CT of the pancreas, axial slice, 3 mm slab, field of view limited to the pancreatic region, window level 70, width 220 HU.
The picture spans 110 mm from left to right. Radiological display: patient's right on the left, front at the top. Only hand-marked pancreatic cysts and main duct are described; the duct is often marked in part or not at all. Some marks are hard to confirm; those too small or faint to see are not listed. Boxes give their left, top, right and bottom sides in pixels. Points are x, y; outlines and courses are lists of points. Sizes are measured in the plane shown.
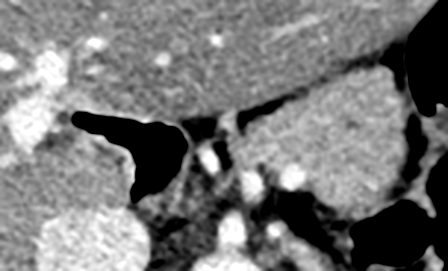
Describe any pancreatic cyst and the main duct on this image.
No pancreatic cyst is seen on this slice. The main pancreatic duct is cut across, about 3 mm wide. Main duct at (349, 122).